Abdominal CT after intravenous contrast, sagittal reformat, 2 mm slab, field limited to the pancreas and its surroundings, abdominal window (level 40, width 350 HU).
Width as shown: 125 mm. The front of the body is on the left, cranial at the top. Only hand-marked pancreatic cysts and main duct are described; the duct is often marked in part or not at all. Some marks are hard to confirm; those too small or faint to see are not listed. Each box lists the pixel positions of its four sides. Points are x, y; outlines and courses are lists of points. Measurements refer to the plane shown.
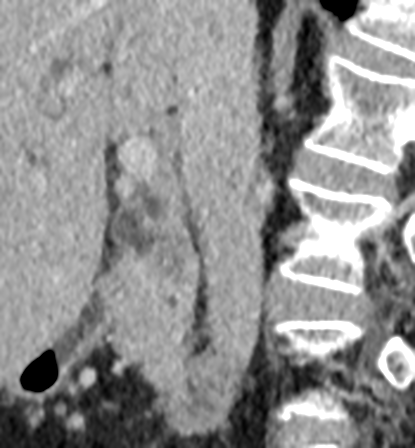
{"main duct": "The main pancreatic duct is cut across, about 3 mm in caliber.", "position": "Main duct: (171, 301).", "impression": "Main pancreatic duct up to about 3 mm in this view."}